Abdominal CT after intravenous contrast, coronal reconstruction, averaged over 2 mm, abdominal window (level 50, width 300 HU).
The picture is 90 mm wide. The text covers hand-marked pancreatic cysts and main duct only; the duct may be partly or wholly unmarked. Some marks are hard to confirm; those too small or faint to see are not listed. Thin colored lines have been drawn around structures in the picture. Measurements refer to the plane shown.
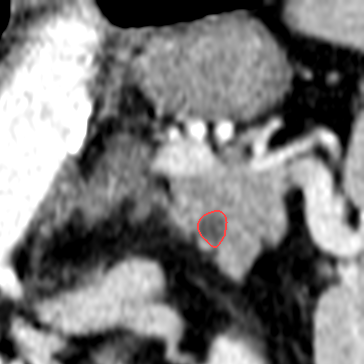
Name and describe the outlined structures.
The structure outlined in red is a cystic lesion of the pancreas. This plane shows a cyst in the pancreas, about 8 x 6 mm. It measures about 15 HU.